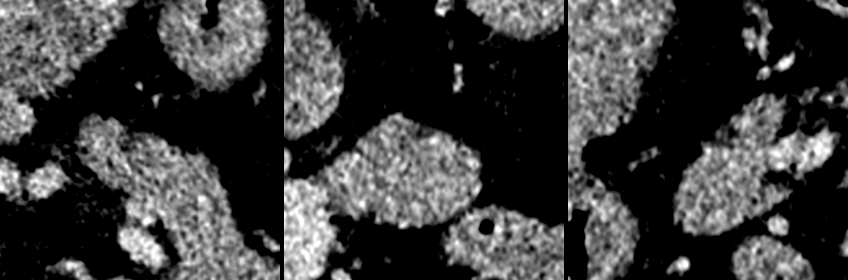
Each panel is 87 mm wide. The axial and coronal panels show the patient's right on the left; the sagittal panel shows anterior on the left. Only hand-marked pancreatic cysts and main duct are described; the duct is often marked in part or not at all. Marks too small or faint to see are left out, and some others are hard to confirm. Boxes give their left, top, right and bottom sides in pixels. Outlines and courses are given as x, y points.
Abdominal CT, portal venous phase, axial, coronal and sagittal images through one lesion, left to right, abdominal window (level 70, width 220 HU).
- Lesion: All three panels show a cystic lesion in the pancreas. On these planes it measures about 6 mm transverse, 7 mm anteroposterior and 5 mm craniocaudal.
- Position: Position of the cyst on the axial panel: left=122, top=130, right=141, bottom=148. Cyst on the coronal panel at left=410, top=126, right=429, bottom=139. Position of the cyst on the sagittal panel: left=710, top=132, right=730, bottom=146.
- Impression: Pancreatic cystic lesion, up to 7 mm.